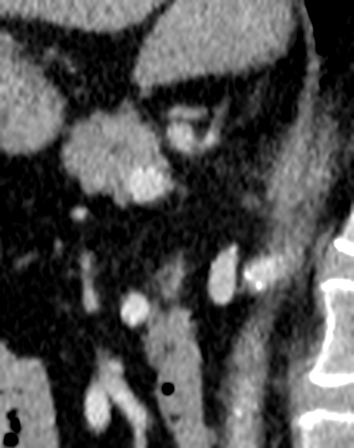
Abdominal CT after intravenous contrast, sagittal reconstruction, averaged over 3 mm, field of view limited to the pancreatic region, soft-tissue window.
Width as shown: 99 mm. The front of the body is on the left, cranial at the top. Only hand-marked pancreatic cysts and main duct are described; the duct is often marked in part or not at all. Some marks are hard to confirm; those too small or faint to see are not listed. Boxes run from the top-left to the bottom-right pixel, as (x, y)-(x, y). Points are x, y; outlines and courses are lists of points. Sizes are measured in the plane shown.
{"cysts": "This plane does not pass through a cyst.", "main duct": "The main duct crosses this plane, about 3 mm wide.", "position": "Main duct: (115, 150).", "impression": "Main duct up to about 3 mm wide where seen."}